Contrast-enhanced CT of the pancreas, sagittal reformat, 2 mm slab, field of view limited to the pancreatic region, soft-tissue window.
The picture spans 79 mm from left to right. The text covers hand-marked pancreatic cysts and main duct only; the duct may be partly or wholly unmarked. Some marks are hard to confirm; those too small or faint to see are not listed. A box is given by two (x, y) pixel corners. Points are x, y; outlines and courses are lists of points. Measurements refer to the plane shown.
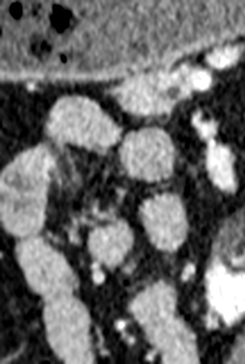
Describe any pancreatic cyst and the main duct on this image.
There is a pancreatic cystic lesion, measuring about 7 by 4 mm on this plane. Position of the cyst: (160, 84)-(179, 101).